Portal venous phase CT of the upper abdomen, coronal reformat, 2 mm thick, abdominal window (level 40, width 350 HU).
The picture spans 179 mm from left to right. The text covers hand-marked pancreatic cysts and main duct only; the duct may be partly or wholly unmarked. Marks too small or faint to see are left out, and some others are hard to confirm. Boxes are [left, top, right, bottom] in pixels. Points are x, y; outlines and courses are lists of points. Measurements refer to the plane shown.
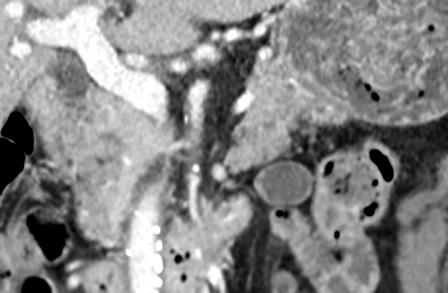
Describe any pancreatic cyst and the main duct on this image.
The main pancreatic duct is cut across, about 3 mm wide. Main duct: (269, 125).